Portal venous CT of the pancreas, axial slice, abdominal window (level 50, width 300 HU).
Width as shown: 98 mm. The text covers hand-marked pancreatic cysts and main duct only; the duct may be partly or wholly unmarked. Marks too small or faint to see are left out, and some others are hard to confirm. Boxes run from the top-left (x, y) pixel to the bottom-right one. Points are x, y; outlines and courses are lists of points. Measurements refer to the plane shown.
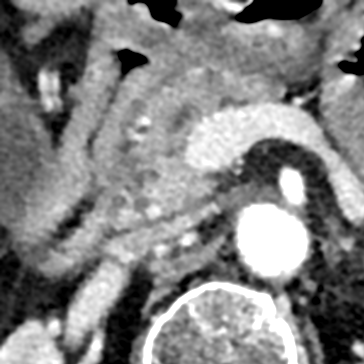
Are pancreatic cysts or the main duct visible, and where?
A single pancreatic lesion appears as two separate cystic areas that join on other planes. From left to right on the picture: The first is about 3 mm. The second is about 3 mm. The main pancreatic duct is cut across, about 4 mm wide. First part: (210, 75). Second part at (225, 101). Position of the main duct: (184, 113).